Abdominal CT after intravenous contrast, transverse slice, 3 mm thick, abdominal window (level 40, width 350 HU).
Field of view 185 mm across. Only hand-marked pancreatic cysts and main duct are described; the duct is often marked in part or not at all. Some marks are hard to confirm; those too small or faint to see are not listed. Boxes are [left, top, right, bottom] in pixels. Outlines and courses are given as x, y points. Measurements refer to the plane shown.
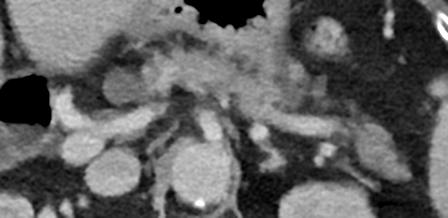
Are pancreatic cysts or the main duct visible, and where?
Pancreatic cyst, about 1.7 x 1.5 cm in this plane. Its attenuation is about 15 HU. Position of the cyst: [103, 69, 143, 103].